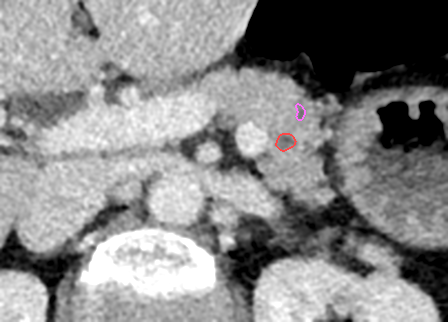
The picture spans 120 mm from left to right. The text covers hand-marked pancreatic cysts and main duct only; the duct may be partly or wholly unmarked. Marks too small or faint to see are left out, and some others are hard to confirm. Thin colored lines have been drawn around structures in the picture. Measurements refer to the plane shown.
Portal venous CT of the pancreas, axial slice, field limited to the pancreas and its surroundings, window level 50, width 300 HU.
FINDINGS: The structure outlined in red is a cystic lesion of the pancreas. The pink outline marks the main pancreatic duct. There is a pancreatic cystic lesion, measuring about 5 mm on this slice. The distance from it to the main pancreatic duct is about 5 mm. The main duct crosses this plane, about 2 mm in caliber.
Impression: Pancreatic cystic lesion. Main duct up to about 2 mm wide where seen.